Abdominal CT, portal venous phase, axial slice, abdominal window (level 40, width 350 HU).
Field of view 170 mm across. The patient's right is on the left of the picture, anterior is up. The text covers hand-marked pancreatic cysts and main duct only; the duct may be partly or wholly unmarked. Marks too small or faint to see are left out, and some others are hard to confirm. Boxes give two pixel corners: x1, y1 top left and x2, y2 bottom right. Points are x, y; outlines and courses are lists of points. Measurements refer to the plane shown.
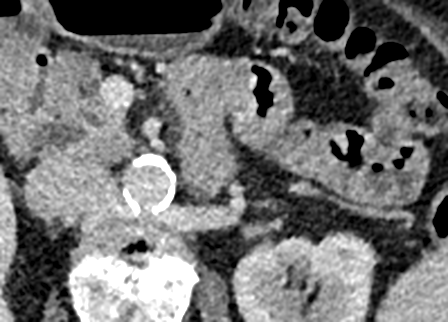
On this image: The main duct crosses this plane, about 4 mm in diameter. Position of the main duct: (92, 119).
Impression: Main duct up to about 4 mm wide where seen.